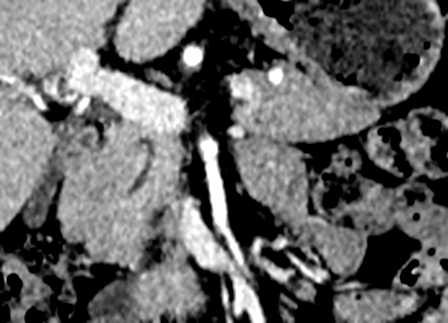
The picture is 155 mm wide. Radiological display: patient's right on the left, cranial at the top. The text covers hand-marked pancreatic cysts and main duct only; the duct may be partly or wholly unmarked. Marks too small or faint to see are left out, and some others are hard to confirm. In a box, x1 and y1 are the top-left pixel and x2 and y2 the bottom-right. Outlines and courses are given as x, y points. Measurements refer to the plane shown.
CT of the pancreas, coronal reformatted image, field of view limited to the pancreatic region, soft-tissue window.
The main duct crosses this plane, about 2 mm wide. Main duct: (302, 118).